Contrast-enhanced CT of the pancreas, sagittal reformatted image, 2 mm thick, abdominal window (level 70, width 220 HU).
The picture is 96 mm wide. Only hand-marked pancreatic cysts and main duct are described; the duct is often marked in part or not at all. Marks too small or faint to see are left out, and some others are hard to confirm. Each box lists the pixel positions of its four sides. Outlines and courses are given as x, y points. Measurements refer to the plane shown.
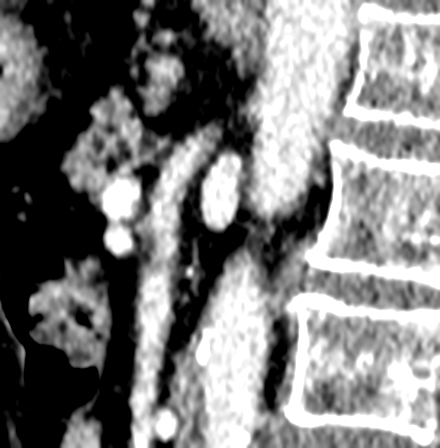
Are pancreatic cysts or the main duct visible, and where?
This plane does not pass through a cyst. The main duct crosses this plane, about 2 mm in caliber. Main duct: (98, 146).